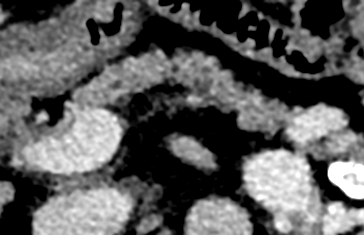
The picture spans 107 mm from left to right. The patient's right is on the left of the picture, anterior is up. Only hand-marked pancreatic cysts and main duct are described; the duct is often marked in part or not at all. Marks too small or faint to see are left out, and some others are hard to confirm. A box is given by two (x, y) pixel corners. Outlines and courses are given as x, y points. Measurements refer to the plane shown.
Abdominal CT after intravenous contrast, axial image, field limited to the pancreas and its surroundings, abdominal window (level 70, width 220 HU).
Description: This slice shows a cystic lesion in the pancreas, about 3 mm. Cyst at (116, 84).
Summary: Cystic lesion in the pancreas.